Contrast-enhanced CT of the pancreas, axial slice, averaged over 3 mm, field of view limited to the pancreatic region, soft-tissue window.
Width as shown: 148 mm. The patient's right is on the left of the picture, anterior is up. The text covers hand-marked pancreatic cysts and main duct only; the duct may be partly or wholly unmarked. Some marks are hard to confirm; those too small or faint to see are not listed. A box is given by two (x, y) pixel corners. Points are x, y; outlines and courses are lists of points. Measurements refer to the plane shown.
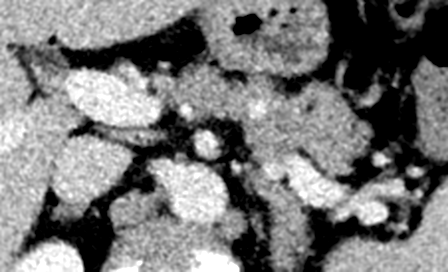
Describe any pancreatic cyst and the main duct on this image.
No pancreatic cyst is seen on this slice. The main pancreatic duct meets this plane in three places, 2 to 4 mm in diameter. First duct segment at (277, 113). Second duct segment at (283, 128). Third duct segment at (327, 136).